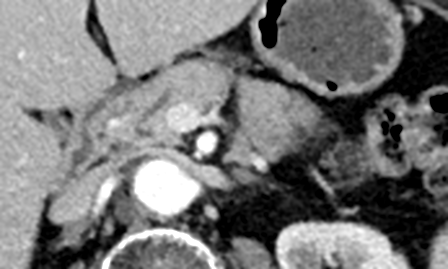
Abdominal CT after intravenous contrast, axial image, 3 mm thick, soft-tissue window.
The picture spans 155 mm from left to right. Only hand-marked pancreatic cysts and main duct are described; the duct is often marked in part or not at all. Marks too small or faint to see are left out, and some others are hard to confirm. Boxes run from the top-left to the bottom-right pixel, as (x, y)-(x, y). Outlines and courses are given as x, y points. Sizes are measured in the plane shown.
This slice does not pass through a cyst. A 13 mm stretch of the main pancreatic duct lies in the plane, about 3 mm in caliber. The main duct runs through (144, 116) (163, 99).